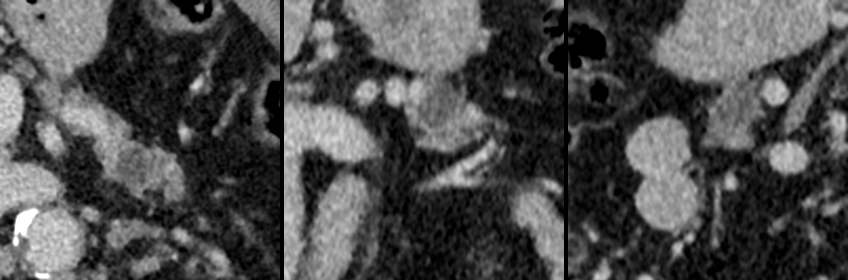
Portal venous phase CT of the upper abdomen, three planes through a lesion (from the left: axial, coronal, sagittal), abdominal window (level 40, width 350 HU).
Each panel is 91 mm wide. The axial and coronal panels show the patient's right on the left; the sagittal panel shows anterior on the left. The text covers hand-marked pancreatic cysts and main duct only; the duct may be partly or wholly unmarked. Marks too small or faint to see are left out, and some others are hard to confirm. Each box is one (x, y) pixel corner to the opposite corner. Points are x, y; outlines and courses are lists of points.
FINDINGS: All three panels show a cyst in the pancreas. Here it spans about 13 mm from side to side, 14 mm from front to back and 17 mm from top to bottom. Its attenuation is about 0 HU. Outline of the cyst on the axial panel: 128,147 140,148 145,154 148,170 146,181 143,184 126,182 115,172 119,153. Outline of the cyst on the coronal panel: 435,84 450,89 454,93 456,105 448,111 448,118 442,125 436,128 430,128 424,121 418,119 417,106 427,96. The edge of the cyst on the sagittal panel runs through 741,79 746,79 748,81 756,96 753,101 753,107 750,114 738,127 730,129 716,117 715,105 729,99 732,96 736,83.
Conclusion: Pancreatic cyst, up to 17 mm.